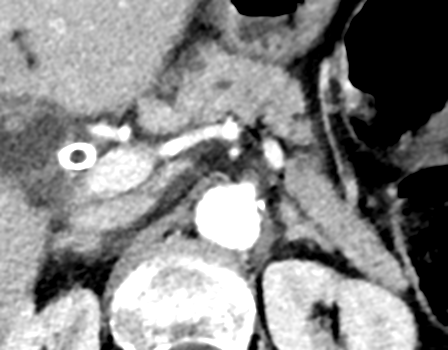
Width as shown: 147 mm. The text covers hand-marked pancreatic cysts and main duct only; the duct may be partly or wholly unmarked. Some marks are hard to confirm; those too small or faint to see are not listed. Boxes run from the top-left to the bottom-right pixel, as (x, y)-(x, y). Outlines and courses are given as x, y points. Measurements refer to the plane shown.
Abdominal CT, portal venous phase, axial slice, 3 mm thick, field of view limited to the pancreatic region, abdominal window (level 50, width 250 HU).
Findings: Pancreatic cystic lesion, about 9 mm in this plane. The main pancreatic duct is cut across, about 3 mm in diameter. Position of the cyst: (179, 45)-(204, 71). Position of the main duct: (225, 84).
Summary: Cystic lesion in the pancreas. Main duct up to about 3 mm wide where seen.